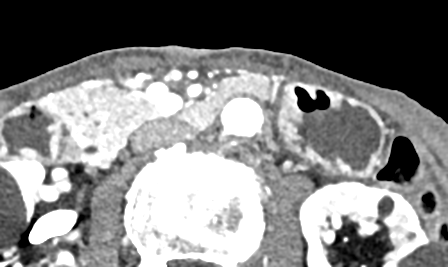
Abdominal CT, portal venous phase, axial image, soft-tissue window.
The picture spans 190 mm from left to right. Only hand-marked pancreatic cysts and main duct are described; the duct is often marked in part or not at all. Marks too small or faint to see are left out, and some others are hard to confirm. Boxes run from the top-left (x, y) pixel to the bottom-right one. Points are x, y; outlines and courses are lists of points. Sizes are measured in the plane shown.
This slice does not pass through a cyst. The main duct crosses this plane, about 5 mm wide. Position of the main duct: (92, 149).